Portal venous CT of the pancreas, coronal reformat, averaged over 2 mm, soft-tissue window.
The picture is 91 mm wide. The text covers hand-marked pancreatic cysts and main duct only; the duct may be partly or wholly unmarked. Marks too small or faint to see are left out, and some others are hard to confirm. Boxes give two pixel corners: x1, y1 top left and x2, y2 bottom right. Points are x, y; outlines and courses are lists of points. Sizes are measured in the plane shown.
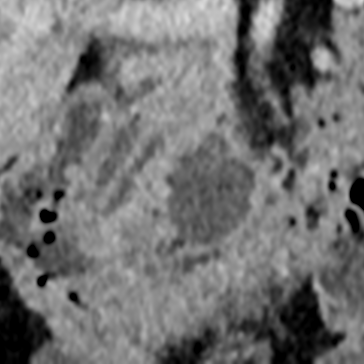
On this image: Pancreatic cystic lesion, about 28 x 22 mm in this plane. Its attenuation is about 10 HU; the surrounding tissue measures about 65 HU. Cyst at x1=167 y1=134 x2=255 y2=244.
IMPRESSION: 28 mm cystic lesion in the pancreas.